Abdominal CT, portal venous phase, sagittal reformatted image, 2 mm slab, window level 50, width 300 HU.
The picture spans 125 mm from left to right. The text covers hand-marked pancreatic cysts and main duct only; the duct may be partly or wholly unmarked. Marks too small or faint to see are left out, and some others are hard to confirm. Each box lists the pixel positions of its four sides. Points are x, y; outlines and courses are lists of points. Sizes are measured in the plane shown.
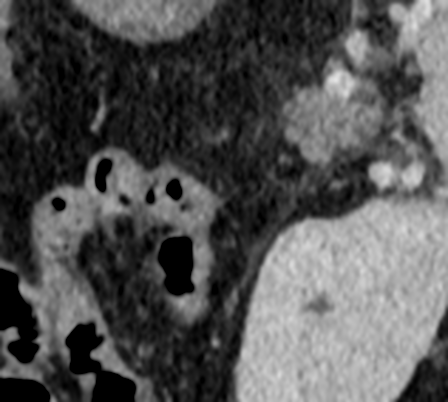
Findings: A cystic lesion is seen in the pancreas; it measures about 6 x 4 mm here. Cyst: left=359, top=129, right=374, bottom=150.
Conclusion: Pancreatic cystic lesion.